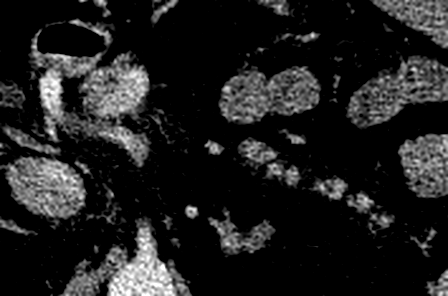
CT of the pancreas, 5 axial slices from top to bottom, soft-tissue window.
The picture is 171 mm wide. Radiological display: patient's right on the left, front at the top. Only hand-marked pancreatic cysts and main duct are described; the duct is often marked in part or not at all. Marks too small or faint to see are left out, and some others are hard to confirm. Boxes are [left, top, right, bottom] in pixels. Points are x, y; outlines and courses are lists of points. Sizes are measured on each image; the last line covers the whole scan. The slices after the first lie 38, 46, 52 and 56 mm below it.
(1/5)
No pancreatic cyst is seen on this slice. The main duct crosses this plane, about 3 mm wide. Main duct at (111, 78).
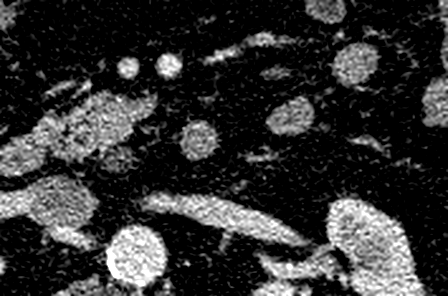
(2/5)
Pancreatic cystic lesion, about 14 by 11 mm in this plane. Position of the cyst: [102, 146, 137, 174].
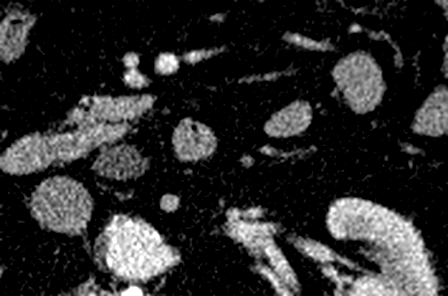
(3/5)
Pancreatic cystic lesion, about 23 by 15 mm in this plane. Its attenuation is about 5 HU. Cyst: [91, 141, 150, 182].
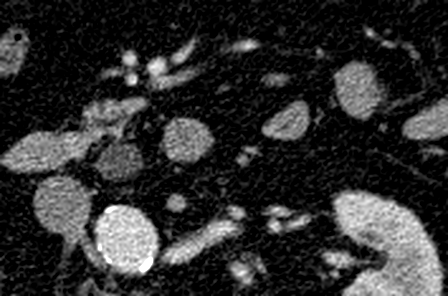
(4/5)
This slice shows a cystic lesion in the pancreas, about 20 x 16 mm. Cyst: [94, 141, 145, 181].
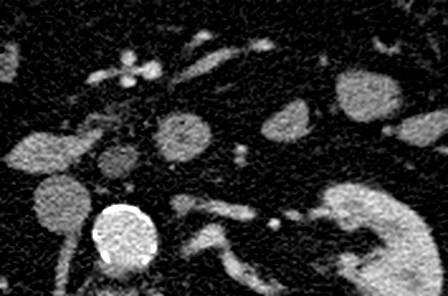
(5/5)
A cystic lesion is seen in the pancreas; it measures about 17 by 13 mm here. Position of the cyst: [98, 143, 139, 178].
IMPRESSION: One cystic lesion in the pancreas, 31 mm.